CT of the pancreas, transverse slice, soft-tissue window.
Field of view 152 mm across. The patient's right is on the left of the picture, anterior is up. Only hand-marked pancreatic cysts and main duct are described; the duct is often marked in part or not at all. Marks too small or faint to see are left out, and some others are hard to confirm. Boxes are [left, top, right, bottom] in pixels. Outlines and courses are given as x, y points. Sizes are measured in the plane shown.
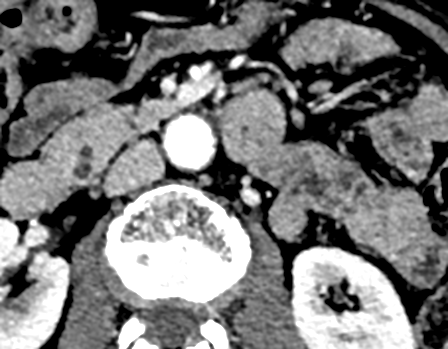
Description: This slice does not pass through a cyst. The main duct crosses this plane, about 4 mm in caliber. Main duct: (87, 152).
IMPRESSION: Main pancreatic duct up to about 4 mm in this view.